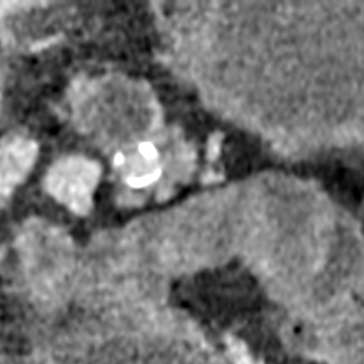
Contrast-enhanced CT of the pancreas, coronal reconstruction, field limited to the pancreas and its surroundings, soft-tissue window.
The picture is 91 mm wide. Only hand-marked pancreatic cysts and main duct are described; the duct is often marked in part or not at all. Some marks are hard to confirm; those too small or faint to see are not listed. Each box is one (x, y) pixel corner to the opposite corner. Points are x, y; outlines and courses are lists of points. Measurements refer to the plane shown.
On this image: A cystic lesion is seen in the pancreas; it measures about 1.8 x 1.7 cm here. It measures about 15 HU. The main duct crosses this plane, about 3 mm in diameter. Cyst: (79, 77) to (151, 146). Main duct at (169, 146).
Summary: Pancreatic cystic lesion. Main pancreatic duct up to about 3 mm in this view.